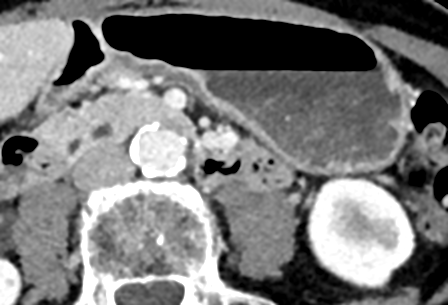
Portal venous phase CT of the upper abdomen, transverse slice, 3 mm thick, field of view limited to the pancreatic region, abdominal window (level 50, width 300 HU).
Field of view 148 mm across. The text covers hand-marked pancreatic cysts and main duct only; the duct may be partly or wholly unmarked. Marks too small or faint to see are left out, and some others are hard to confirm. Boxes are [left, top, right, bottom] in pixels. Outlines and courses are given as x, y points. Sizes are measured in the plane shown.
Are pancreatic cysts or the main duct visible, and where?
This slice does not pass through a cyst. The main pancreatic duct is cut across, about 4 mm in caliber. Position of the main duct: (102, 131).